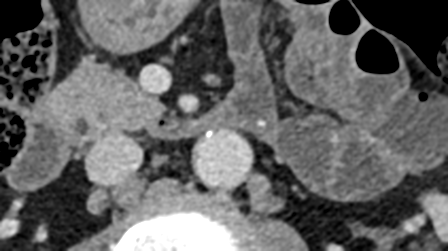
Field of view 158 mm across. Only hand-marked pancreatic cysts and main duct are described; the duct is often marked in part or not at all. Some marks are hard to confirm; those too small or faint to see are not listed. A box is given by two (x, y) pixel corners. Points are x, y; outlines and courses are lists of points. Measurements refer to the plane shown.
CT of the pancreas, transverse slice, field limited to the pancreas and its surroundings, soft-tissue window.
{"cysts": "No pancreatic cyst is seen on this slice.", "main duct": "The main duct crosses this plane, about 3 mm in diameter.", "position": "Position of the main duct: (101, 117).", "impression": "Main pancreatic duct up to about 3 mm in this view."}